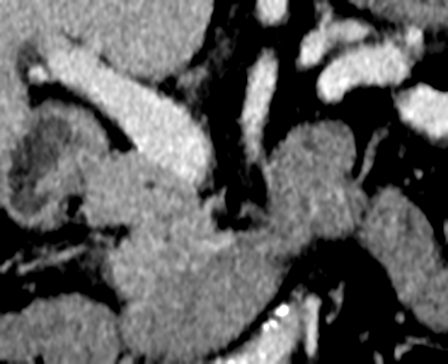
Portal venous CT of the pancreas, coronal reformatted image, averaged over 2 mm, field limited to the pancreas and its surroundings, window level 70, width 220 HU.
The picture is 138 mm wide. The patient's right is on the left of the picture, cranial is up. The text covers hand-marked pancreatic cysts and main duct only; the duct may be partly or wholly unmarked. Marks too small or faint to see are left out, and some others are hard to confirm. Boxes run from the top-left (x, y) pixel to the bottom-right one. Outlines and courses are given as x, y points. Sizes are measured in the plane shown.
Pancreatic cyst, about 10 by 6 mm in this plane. The main duct crosses this plane, about 3 mm in caliber. Position of the cyst: (79, 250) to (105, 272). Main duct: (149, 185).